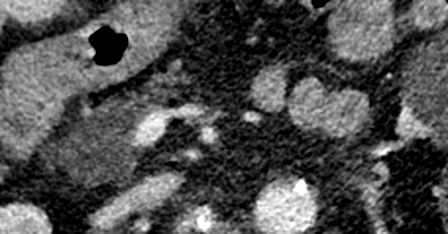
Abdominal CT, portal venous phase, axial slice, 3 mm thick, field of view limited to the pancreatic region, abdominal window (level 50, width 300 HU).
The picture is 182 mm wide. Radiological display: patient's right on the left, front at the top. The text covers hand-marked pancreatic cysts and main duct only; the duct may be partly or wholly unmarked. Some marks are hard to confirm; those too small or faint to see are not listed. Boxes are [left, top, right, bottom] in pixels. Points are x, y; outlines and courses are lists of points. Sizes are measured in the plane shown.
This slice shows a cyst in the pancreas, about 42 by 28 mm. It measures about -5 HU. The edge of the cyst runs through 123,111 134,116 127,134 133,154 132,169 125,175 88,185 75,180 64,165 68,157 74,155 72,152 65,156 58,154 51,163 41,156 47,145 59,139 73,142 72,127 79,120 98,112.